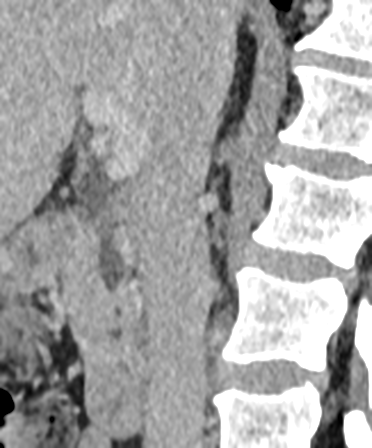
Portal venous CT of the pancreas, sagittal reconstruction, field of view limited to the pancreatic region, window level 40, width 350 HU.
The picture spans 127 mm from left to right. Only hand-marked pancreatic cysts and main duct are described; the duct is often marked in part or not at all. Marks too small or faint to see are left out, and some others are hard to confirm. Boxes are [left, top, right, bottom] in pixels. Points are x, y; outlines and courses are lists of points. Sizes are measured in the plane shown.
This plane shows a cyst in the pancreas, about 5 mm. It lies about 4 mm from the main duct. The main pancreatic duct is cut across, about 3 mm in diameter. Cyst at (117, 333). Main duct: (117, 310).